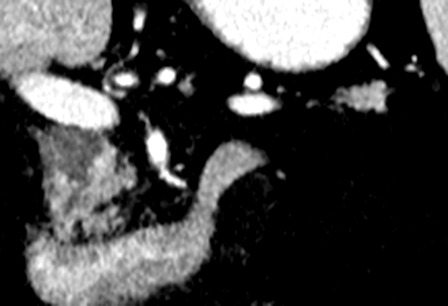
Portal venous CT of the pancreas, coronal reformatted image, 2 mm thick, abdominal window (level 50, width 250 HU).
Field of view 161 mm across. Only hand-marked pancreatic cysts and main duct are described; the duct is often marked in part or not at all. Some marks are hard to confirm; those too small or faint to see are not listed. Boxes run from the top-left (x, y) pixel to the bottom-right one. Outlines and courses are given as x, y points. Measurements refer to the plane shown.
FINDINGS: A cystic lesion is seen in the pancreas; it measures about 2.3 x 1.8 cm here. It measures about 20 HU, against about 80 HU in the tissue around it. Position of the cyst: (52, 129) to (102, 184).
Conclusion: Pancreatic cystic lesion, up to 23 mm.